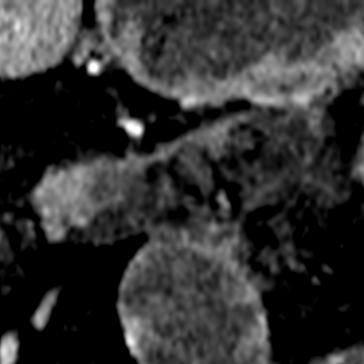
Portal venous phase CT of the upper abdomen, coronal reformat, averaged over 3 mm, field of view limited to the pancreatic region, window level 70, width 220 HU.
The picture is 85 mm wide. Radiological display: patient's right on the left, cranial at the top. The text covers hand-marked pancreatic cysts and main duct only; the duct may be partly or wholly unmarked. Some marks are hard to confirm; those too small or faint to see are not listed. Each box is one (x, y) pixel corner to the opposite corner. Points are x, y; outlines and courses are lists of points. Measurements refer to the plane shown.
Pancreatic cystic lesion, about 19 by 11 mm in this plane. Its attenuation is about 15 HU. Outline of the cyst: 107,166 137,172 144,181 145,190 135,203 124,210 124,218 130,227 129,235 99,243 87,228 98,209 89,192 89,187.